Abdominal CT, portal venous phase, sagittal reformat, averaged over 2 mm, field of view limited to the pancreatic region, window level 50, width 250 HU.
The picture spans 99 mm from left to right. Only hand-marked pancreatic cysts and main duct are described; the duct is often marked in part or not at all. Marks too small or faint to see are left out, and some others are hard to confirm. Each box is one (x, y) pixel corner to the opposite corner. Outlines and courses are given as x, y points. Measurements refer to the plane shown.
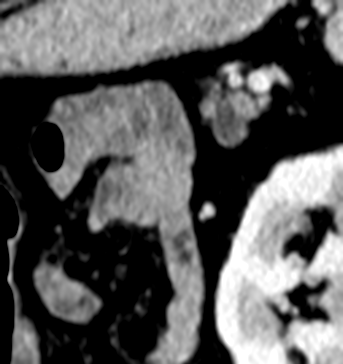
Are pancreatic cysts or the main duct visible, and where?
Pancreatic cystic lesion, about 13 by 8 mm in this plane. It measures about 10 HU. Cyst: (212, 100) to (246, 140).